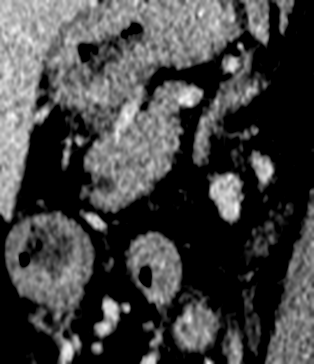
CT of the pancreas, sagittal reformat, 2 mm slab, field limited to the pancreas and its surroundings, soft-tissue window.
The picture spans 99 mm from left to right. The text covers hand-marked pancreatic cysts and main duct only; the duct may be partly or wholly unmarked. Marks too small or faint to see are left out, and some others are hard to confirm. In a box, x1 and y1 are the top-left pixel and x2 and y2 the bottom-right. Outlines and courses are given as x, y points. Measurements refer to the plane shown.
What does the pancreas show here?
There is a pancreatic cystic lesion, measuring about 7 by 6 mm on this plane. The main duct crosses this plane, about 3 mm in diameter. Cyst: x1=96 y1=175 x2=113 y2=195. Main duct at (117, 169).